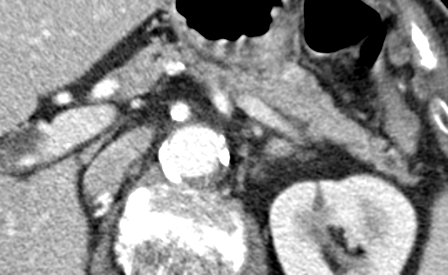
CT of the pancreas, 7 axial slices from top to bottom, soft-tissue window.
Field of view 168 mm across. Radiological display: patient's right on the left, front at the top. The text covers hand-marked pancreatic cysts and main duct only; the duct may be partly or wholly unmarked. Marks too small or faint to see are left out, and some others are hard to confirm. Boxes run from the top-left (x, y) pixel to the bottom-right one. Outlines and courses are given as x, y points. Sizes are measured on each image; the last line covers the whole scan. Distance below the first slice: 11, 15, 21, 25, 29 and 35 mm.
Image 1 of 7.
This slice shows two cystic lesions in the pancreas. From left to right on the picture: The first is about 4 mm. The second measures about 4 mm. First cyst at (222, 81). Second cyst at (389, 161).
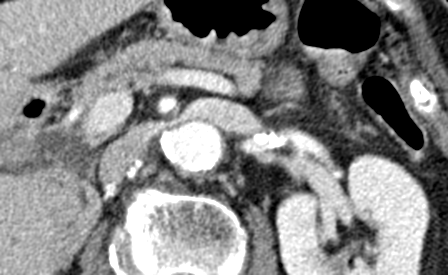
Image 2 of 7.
No pancreatic cyst is seen on this slice. The main pancreatic duct is cut across, about 3 mm in diameter. Position of the main duct: (110, 76).
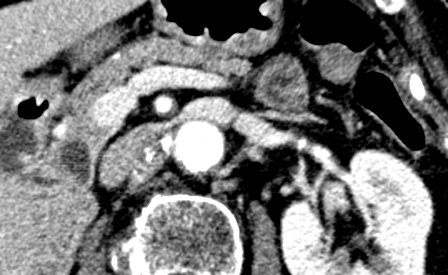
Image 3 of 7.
No pancreatic cyst is seen on this slice. The main duct crosses this plane, about 2 mm in diameter. Position of the main duct: (92, 88).
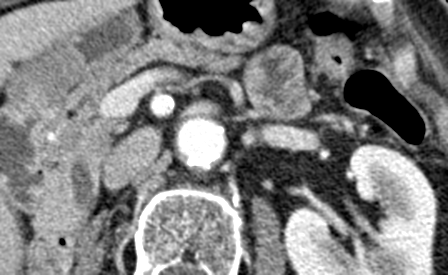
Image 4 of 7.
The main duct crosses this plane, about 4 mm wide. Main duct: (84, 99).
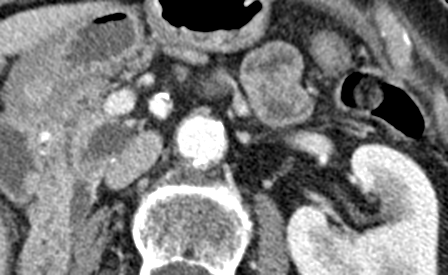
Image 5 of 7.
Pancreatic cystic lesion, about 2.3 x 1.3 cm in this plane. It measures about 10 HU, against about 90 HU in the tissue around it. The main duct is cut in two separate segments on this slice, about 4 mm in caliber. Cyst: (81, 123) to (136, 159). Course of the first duct segment: 70,170 67,140 73,119. Second duct segment: (82, 102).
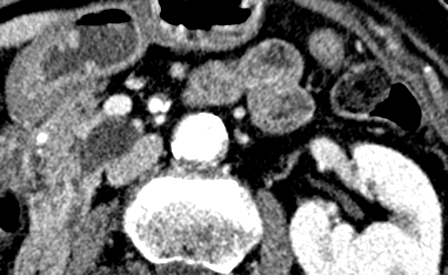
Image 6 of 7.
This slice shows a cystic lesion in the pancreas, about 24 by 15 mm. Its attenuation is about 10 HU; the surrounding tissue measures about 90 HU. The main pancreatic duct is cut across, about 4 mm in diameter. Cyst: (79, 119) to (137, 170). Main duct: (75, 183).
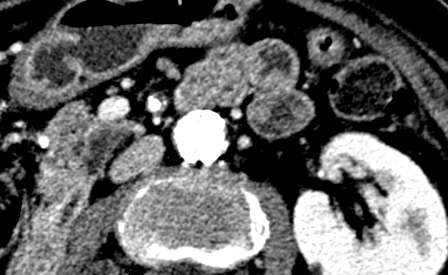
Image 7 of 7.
A cystic lesion is seen in the pancreas; it measures about 21 x 10 mm here. It measures about 20 HU, against about 75 HU in the tissue around it. The main pancreatic duct runs in this plane for about 13 mm, about 4 mm in caliber. Cyst at (86, 130) to (125, 174). Course of the main duct: 64,219 74,199.
Summary: The largest cystic lesion measures up to 28 mm. Main pancreatic duct up to about 4 mm.